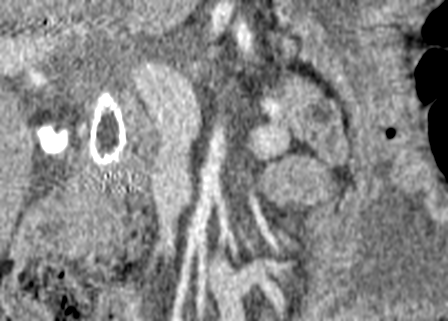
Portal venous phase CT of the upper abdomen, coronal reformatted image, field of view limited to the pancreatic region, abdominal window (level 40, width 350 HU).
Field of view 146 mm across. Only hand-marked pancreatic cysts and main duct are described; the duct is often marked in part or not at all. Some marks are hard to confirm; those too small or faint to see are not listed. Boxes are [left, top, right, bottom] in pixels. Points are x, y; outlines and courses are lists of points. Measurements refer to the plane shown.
Description: Pancreatic cystic lesion, about 9 by 8 mm in this plane. It measures about 5 HU. The main pancreatic duct is cut across, about 3 mm in caliber. Cyst: [309, 102, 333, 124]. Main duct at (135, 148).
Conclusion: Cystic lesion in the pancreas. Main pancreatic duct up to about 3 mm in this view.